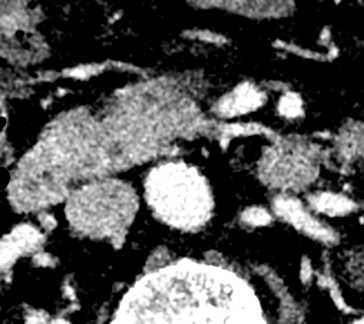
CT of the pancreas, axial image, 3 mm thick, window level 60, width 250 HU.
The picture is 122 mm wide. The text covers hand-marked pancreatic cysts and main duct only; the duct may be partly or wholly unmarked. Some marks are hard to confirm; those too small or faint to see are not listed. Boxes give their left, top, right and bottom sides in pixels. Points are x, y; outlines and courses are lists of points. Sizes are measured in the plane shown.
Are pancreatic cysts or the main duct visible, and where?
This slice shows a cyst in the pancreas, about 1.2 x 1.0 cm. The main duct crosses this plane, about 4 mm in diameter. Cyst at left=172, top=69, right=207, bottom=97. Main duct: (115, 149).